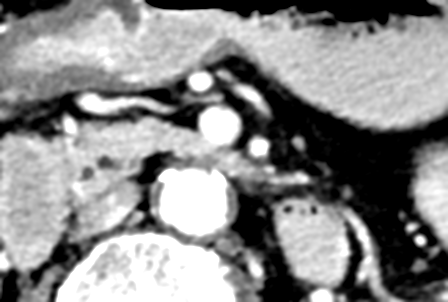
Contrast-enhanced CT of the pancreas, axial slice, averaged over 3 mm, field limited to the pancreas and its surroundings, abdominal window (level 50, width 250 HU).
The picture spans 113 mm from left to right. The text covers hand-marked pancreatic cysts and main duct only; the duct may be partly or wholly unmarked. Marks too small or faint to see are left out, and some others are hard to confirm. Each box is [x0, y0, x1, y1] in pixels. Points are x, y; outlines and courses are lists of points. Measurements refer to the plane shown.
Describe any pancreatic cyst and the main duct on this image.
No pancreatic cyst is seen on this slice. The main duct crosses this plane, about 4 mm in caliber. Main duct at (103, 162).